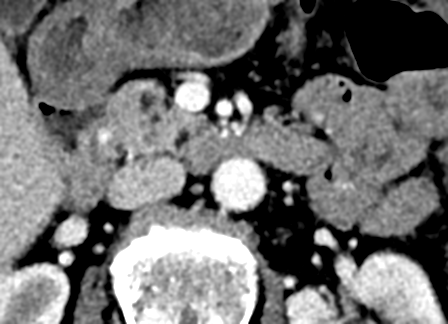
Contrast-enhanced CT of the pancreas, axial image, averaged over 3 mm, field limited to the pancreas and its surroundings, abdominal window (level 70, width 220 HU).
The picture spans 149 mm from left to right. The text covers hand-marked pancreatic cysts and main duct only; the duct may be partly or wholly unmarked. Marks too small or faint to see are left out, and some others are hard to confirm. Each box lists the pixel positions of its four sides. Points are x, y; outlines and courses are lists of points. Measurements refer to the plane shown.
Pancreatic cystic lesion, about 5 mm in this plane. The main pancreatic duct is cut across, about 2 mm in diameter. Cyst at (145, 100). Position of the main duct: (147, 138).